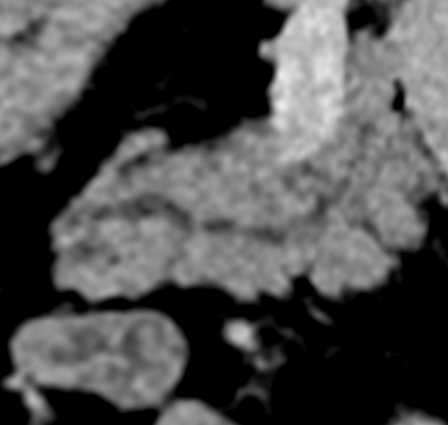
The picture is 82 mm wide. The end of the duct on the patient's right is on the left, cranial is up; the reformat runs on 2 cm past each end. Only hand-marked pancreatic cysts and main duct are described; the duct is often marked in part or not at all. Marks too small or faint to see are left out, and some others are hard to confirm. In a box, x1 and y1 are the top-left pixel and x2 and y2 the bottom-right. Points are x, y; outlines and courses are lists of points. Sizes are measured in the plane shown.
Abdominal CT after intravenous contrast, curved reformat following the pancreatic duct, soft-tissue window.
This reformat shows a cyst in the pancreas, about 5 mm. It lies caudal to the duct, in the left third of the reformat. The main pancreatic duct runs in this plane for about 50 mm, about 4 mm in caliber. Position of the cyst: (83, 252). The main duct runs through 101,210 145,207 190,227 253,235 303,229 339,192.